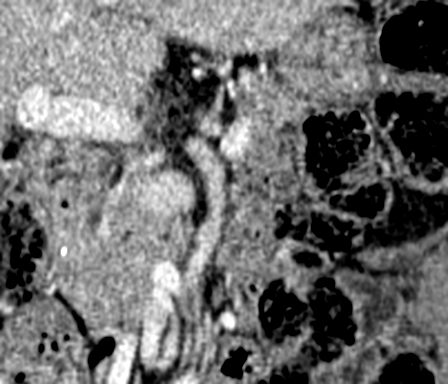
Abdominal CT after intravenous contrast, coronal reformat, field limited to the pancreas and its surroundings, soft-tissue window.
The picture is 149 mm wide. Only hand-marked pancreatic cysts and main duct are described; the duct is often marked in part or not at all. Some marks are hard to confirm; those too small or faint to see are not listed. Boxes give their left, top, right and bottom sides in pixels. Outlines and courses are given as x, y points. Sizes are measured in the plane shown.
Description: This plane shows a cystic lesion in the pancreas, about 4 mm. The main pancreatic duct is cut across, about 3 mm in caliber. Cyst at (165, 237). Main duct at (268, 111).
IMPRESSION: Pancreatic cystic lesion. Main pancreatic duct up to about 3 mm in this view.